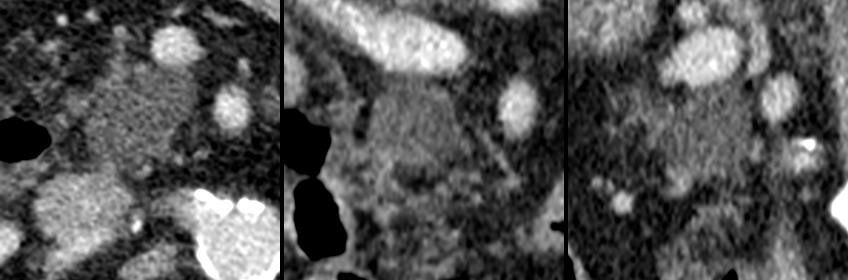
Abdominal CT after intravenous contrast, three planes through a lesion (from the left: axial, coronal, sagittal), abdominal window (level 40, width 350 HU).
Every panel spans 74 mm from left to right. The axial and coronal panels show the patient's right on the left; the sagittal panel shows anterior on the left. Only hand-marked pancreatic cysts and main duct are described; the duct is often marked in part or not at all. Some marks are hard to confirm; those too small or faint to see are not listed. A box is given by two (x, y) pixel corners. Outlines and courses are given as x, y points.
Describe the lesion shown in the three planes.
All three panels show a cyst in the pancreas. Dimensions on these planes: 29 (transverse) x 27 (AP) x 21 (craniocaudal) mm. Its volume is about 7.3 mL. Its attenuation is about 0 HU. Outline of the cyst on the axial panel: (163, 70) (183, 74) (194, 84) (195, 101) (189, 117) (180, 126) (178, 131) (168, 138) (159, 155) (154, 157) (146, 166) (124, 169) (105, 161) (92, 148) (89, 141) (88, 126) (93, 106) (108, 92) (138, 75). Outline of the cyst on the coronal panel: (390, 88) (397, 91) (415, 90) (425, 96) (445, 102) (455, 118) (465, 125) (463, 133) (471, 140) (470, 147) (457, 159) (444, 161) (435, 168) (400, 163) (393, 154) (370, 140) (374, 126) (374, 110) (380, 100) (379, 94) (381, 91). The edge of the cyst on the sagittal panel runs through (704, 101) (721, 104) (730, 109) (747, 111) (749, 113) (747, 132) (757, 147) (744, 152) (739, 158) (737, 166) (729, 167) (714, 175) (695, 178) (672, 166) (661, 148) (660, 131) (666, 129) (674, 119) (681, 118).